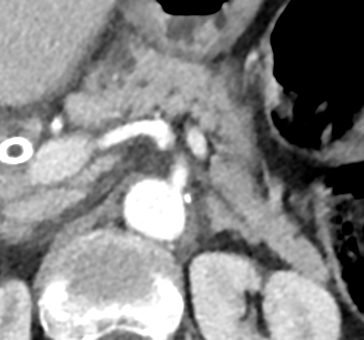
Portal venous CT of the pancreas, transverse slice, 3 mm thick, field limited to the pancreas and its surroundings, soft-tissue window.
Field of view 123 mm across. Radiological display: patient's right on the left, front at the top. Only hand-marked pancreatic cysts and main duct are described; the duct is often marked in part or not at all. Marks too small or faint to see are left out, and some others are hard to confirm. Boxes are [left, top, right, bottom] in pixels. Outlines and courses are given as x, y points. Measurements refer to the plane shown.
On this image: A cystic lesion is seen in the pancreas; it measures about 16 x 12 mm here. It measures about 15 HU. The main duct crosses this plane, about 3 mm in diameter. Cyst at [101, 40, 136, 79]. Main duct at (142, 84).
IMPRESSION: Cystic lesion in the pancreas. Main pancreatic duct up to about 3 mm in this view.